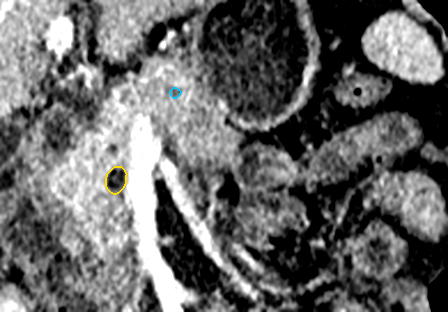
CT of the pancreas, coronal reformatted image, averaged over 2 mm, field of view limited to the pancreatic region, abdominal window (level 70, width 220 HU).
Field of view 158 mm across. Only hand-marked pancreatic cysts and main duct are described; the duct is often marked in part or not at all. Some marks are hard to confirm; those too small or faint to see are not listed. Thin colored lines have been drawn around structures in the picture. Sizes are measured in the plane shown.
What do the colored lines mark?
The structure outlined in yellow is a cystic lesion of the pancreas. The blue outline marks the main pancreatic duct. There is a pancreatic cystic lesion, measuring about 9 by 7 mm on this plane. Its attenuation is about 0 HU. The main pancreatic duct is cut across, about 3 mm in diameter.